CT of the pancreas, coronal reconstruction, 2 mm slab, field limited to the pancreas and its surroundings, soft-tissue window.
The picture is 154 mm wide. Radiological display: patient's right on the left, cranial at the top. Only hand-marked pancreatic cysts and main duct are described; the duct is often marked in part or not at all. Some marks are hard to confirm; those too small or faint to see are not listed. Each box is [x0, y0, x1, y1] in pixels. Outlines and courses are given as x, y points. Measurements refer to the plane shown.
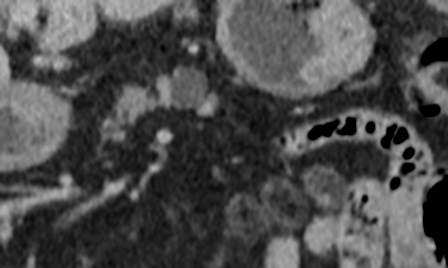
FINDINGS: There is a pancreatic cyst, measuring about 1.5 x 1.2 cm on this plane. Its attenuation is about -5 HU. The edge of the cyst runs through 191,64 198,68 205,80 202,94 196,106 178,103 172,99 171,94 172,78 184,67.
IMPRESSION: 15 mm cyst in the pancreas.